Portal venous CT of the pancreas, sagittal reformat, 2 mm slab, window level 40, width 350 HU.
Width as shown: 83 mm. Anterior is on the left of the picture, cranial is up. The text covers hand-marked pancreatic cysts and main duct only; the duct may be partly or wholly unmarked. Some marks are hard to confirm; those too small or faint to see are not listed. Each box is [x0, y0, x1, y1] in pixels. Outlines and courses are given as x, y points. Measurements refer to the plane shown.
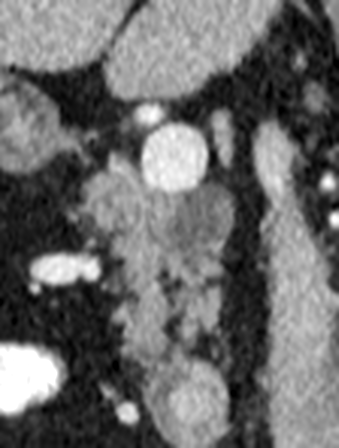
Findings: This plane shows a cystic lesion in the pancreas, about 22 x 13 mm. It measures about 20 HU. The main duct crosses this plane, about 2 mm wide. Position of the cyst: [168, 186, 224, 271]. Position of the main duct: (154, 238).
Conclusion: 22 mm cystic lesion in the pancreas. Main pancreatic duct up to about 2 mm in this view.